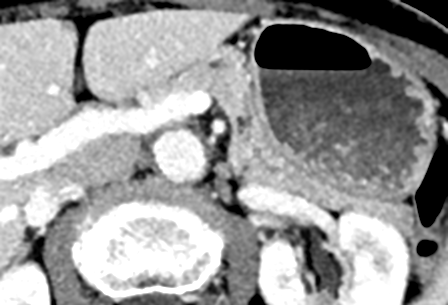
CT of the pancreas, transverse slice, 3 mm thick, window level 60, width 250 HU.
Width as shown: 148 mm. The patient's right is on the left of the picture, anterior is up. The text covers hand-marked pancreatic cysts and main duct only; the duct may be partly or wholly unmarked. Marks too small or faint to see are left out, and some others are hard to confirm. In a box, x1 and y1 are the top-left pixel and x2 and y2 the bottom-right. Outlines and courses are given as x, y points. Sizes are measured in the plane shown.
FINDINGS: A cystic lesion is seen in the pancreas; it measures about 6 by 4 mm here. The main duct is cut in two separate segments on this slice, 2 to 4 mm in diameter. Cyst at x1=237 y1=117 x2=250 y2=132. First duct segment: (215, 64). Course of the second duct segment: 257,150 272,169.
Conclusion: Cystic lesion in the pancreas. Main duct up to about 4 mm wide where seen.